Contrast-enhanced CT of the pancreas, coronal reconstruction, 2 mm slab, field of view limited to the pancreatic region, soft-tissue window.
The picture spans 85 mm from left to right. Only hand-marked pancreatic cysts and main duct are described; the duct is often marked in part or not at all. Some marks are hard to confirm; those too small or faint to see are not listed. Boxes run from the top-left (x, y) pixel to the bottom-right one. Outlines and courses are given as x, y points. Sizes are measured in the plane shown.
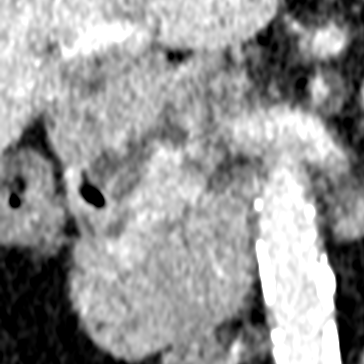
FINDINGS: Two pancreatic cystic lesions are seen on this plane. They are listed from left to right on the picture. The first measures about 8 x 7 mm. The second measures about 9 by 5 mm. Outline of the first cyst: 102,148 109,149 123,162 121,168 99,178 92,173 89,166 95,153. Outline of the second cyst: 165,122 175,122 184,130 185,136 179,145 165,143 151,134 150,130 153,126.
Summary: Two cystic lesions of the pancreas on this image.